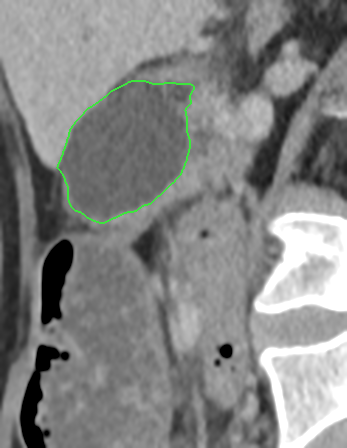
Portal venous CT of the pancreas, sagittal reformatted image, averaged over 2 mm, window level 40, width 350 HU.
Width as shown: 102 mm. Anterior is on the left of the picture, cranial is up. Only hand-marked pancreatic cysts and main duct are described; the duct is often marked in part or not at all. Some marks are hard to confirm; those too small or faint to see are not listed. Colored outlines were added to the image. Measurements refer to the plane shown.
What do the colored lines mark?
The structure outlined in green is a cystic lesion of the pancreas. Pancreatic cyst, about 50 by 33 mm in this plane. It measures about 10 HU, against about 65 HU in the tissue around it.